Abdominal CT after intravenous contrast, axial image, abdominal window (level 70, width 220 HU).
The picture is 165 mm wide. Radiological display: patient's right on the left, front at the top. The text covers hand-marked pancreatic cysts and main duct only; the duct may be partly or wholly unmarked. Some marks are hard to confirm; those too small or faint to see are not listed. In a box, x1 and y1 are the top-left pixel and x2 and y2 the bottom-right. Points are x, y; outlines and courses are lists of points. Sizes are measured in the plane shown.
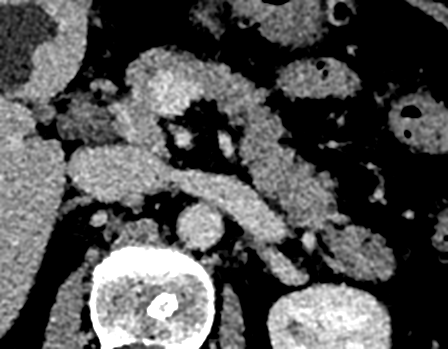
{"cysts": "Pancreatic cyst, about 4 mm in this plane.", "main duct": "The main pancreatic duct is cut across, about 3 mm in caliber.", "position": "Cyst: (367, 239). Position of the main duct: (149, 70).", "impression": "Cyst in the pancreas. Main duct up to about 3 mm wide where seen."}